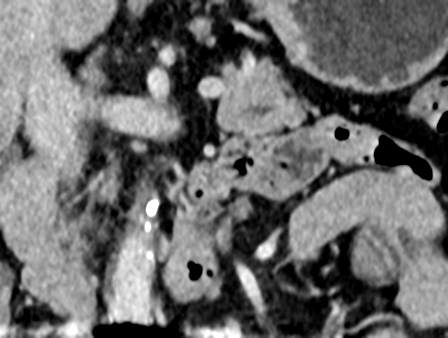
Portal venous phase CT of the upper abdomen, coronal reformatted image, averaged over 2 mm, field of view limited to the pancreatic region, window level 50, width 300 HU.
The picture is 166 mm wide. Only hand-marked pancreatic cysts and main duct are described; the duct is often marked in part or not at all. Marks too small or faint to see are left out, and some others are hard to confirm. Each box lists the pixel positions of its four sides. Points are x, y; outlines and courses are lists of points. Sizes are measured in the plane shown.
Description: This plane does not pass through a cyst. The main pancreatic duct is cut across, about 3 mm in caliber. Position of the main duct: (257, 110).
Impression: Main pancreatic duct up to about 3 mm in this view.